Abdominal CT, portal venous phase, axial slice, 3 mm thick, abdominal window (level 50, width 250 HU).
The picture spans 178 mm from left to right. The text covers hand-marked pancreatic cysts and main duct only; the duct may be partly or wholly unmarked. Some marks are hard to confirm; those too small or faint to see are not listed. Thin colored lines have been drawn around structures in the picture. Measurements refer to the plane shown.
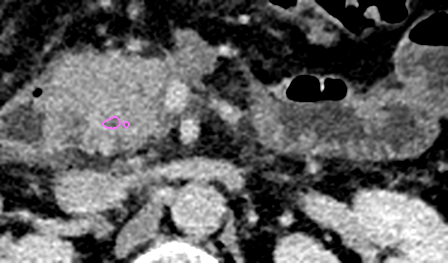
- Outlines: The pink outline marks a pancreatic cyst.
- Cysts: Pancreatic cystic lesion, about 6 by 4 mm in this plane.
- Impression: Cystic lesion in the pancreas.